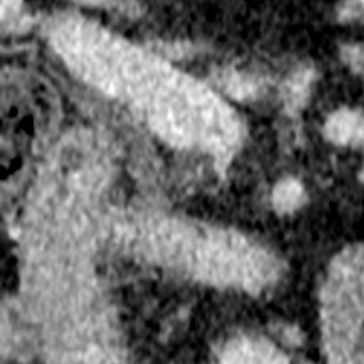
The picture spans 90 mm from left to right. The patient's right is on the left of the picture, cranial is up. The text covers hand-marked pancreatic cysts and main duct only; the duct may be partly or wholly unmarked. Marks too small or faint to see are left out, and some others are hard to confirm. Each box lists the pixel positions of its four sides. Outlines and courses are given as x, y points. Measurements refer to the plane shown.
Portal venous CT of the pancreas, coronal reformatted image, 2 mm thick, field limited to the pancreas and its surroundings, soft-tissue window.
A cyst is seen in the pancreas; it measures about 10 mm here. It measures about 0 HU. Cyst at left=172, top=147, right=212, bottom=185.